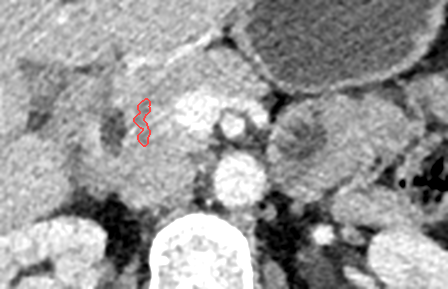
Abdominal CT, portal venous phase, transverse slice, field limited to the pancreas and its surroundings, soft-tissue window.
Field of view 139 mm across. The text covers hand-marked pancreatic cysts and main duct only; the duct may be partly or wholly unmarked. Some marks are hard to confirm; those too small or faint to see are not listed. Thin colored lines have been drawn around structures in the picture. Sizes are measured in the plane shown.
On this image: The red outline marks the main pancreatic duct. This slice does not pass through a cyst. The main duct can be followed for about 14 mm on this slice, about 3 mm in diameter.
Conclusion: Main duct up to about 3 mm wide where seen.